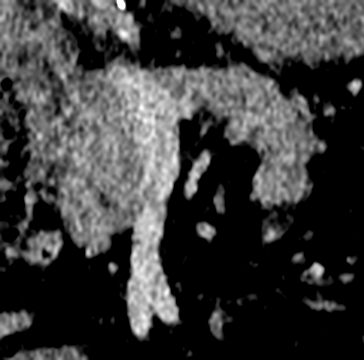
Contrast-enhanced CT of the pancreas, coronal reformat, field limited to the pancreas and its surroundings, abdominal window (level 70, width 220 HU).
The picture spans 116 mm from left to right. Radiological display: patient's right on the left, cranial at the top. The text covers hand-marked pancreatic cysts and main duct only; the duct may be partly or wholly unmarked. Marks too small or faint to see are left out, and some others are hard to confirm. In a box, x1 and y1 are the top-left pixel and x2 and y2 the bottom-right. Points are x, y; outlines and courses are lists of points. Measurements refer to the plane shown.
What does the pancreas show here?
Pancreatic cyst, about 5 mm in this plane. Position of the cyst: x1=98 y1=194 x2=109 y2=208.